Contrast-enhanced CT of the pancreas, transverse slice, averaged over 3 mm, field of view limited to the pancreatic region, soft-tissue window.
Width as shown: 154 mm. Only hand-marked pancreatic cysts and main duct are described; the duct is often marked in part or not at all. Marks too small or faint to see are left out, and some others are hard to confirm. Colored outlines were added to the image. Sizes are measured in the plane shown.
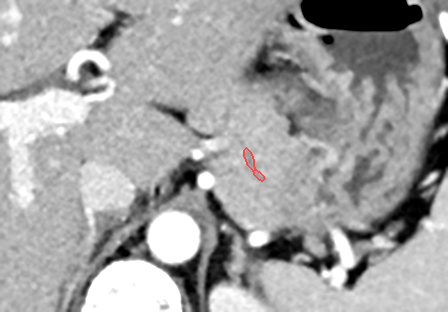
The red outline marks the main pancreatic duct. No pancreatic cyst is seen on this slice. The main duct is cut in two separate segments on this slice, about 2 mm in diameter.